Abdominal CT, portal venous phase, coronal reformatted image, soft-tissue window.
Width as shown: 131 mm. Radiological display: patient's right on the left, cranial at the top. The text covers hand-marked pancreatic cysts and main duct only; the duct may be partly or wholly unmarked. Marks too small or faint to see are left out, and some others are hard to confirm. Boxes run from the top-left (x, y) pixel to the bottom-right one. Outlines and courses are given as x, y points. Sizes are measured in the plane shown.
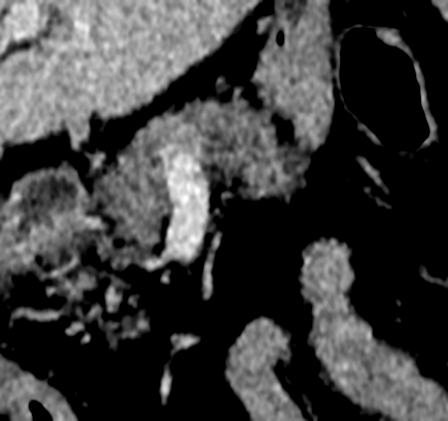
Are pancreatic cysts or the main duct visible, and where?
This plane does not pass through a cyst. The main duct crosses this plane, about 2 mm wide. Position of the main duct: (134, 186).